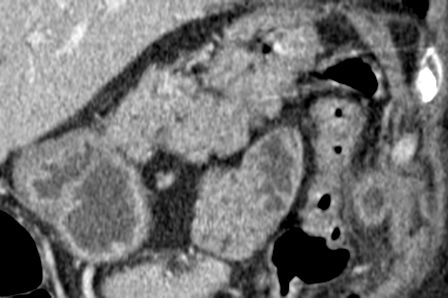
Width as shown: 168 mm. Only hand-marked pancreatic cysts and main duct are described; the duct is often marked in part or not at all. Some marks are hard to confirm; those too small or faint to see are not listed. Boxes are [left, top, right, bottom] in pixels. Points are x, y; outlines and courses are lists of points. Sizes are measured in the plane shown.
CT of the pancreas, coronal reconstruction, 2 mm thick, field of view limited to the pancreatic region, soft-tissue window.
- Cysts: This plane does not pass through a cyst.
- Main duct: The main pancreatic duct is cut across, about 2 mm in caliber.
- Position: Main duct: (134, 117).
- Impression: Main duct up to about 2 mm wide where seen.